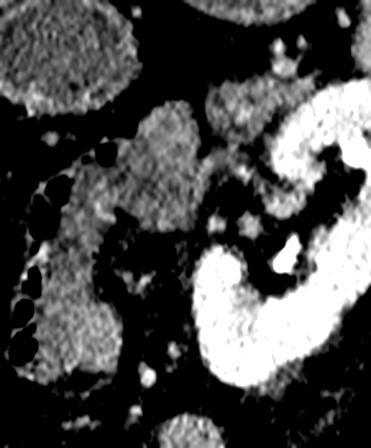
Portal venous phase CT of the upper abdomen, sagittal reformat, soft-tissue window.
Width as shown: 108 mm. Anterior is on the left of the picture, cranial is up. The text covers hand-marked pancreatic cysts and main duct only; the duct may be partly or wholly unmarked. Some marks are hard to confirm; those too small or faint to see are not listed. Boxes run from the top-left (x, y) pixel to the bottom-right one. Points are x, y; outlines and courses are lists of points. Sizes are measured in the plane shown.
FINDINGS: This plane does not pass through a cyst. The main duct crosses this plane, about 3 mm wide. Main duct: (252, 101).
Impression: Main pancreatic duct up to about 3 mm in this view.